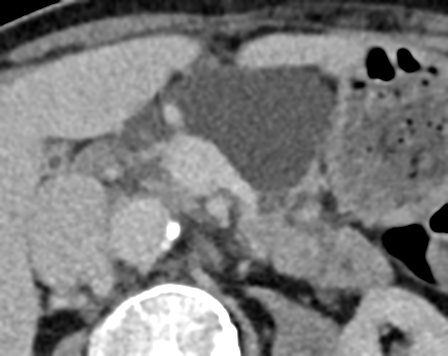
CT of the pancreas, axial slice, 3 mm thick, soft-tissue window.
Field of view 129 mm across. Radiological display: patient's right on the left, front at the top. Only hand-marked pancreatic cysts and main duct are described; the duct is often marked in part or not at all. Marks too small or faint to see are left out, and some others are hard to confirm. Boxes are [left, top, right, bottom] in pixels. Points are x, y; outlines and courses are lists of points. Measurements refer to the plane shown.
- Cysts: One pancreatic cystic lesion appears as three separate parts on this slice. They are listed from left to right, the upper first where one lies above another. The first measures about 1.5 x 1.2 cm. The second measures about 12 x 6 mm. The third is about 4.4 x 3.6 cm.
- Measurements: The attenuation of the first is about 20 HU; the surrounding tissue measures about 80 HU. The attenuation of the third is about 10 HU; the surrounding tissue measures about 65 HU.
- Main duct: The main duct is cut in three separate segments on this slice, about 4 mm in diameter.
- Position: First part at [121, 104, 171, 150]. Position of the second part: [121, 161, 159, 189]. Position of the third part: [182, 65, 334, 193]. Position of the first duct segment: (302, 198). Position of the second duct segment: (289, 219). Third duct segment: (346, 265).
- Impression: Pancreatic cystic lesion. Main pancreatic duct up to about 4 mm in this view.